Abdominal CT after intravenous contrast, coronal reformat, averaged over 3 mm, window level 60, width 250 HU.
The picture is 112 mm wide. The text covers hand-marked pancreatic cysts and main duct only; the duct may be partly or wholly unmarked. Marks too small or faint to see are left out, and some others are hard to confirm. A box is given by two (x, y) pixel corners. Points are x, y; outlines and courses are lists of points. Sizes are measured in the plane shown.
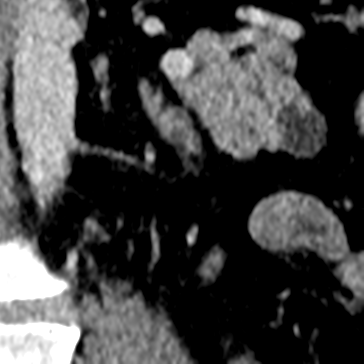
On this image: A cystic lesion is seen in the pancreas; it measures about 1.8 x 1.4 cm here. Its attenuation is about 0 HU. Position of the cyst: (277, 101)-(325, 157).
Conclusion: Pancreatic cystic lesion.